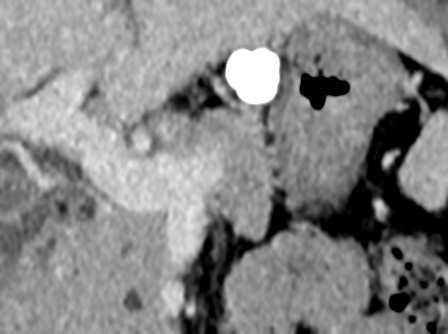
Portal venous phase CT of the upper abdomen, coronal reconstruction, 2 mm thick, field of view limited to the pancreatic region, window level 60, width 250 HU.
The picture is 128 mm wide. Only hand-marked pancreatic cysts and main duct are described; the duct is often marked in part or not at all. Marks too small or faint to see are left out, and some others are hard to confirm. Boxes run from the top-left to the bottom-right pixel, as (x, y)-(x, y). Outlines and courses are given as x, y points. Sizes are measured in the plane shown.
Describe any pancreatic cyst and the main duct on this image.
There is a pancreatic cystic lesion, measuring about 6 mm on this plane. The main pancreatic duct meets this plane in two places, about 3 mm in caliber. Position of the cyst: (123, 290)-(141, 311). First duct segment: (127, 245). Second duct segment at (245, 179).